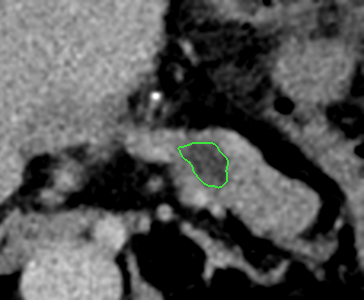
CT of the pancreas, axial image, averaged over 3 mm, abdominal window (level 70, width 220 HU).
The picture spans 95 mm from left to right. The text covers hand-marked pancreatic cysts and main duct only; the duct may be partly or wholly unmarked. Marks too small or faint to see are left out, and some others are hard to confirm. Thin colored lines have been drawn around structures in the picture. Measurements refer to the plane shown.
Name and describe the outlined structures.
The green outline marks a pancreatic cyst. There is a pancreatic cyst, measuring about 15 by 9 mm on this slice. Its attenuation is about 25 HU.